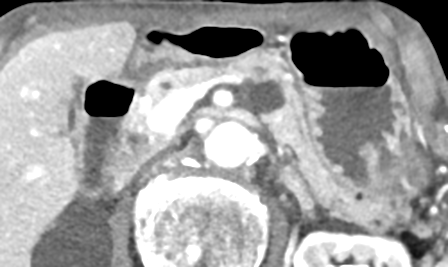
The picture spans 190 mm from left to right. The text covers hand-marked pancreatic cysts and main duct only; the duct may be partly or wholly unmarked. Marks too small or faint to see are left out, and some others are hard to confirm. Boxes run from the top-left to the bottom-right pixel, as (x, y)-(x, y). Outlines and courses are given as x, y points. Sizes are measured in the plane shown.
Abdominal CT after intravenous contrast, axial slice, 3 mm thick, soft-tissue window.
- Cysts: This slice shows a cyst in the pancreas, about 20 by 15 mm.
- Measurements: Its attenuation is about 15 HU; the surrounding tissue measures about 145 HU.
- Main duct: The main pancreatic duct meets this plane in two places, about 3 mm in diameter.
- Position: Position of the cyst: (242, 79)-(284, 112). First duct segment: (164, 85). The second duct segment runs through (298, 120) (301, 132).
- Impression: Cyst in the pancreas. Main pancreatic duct up to about 3 mm in this view.